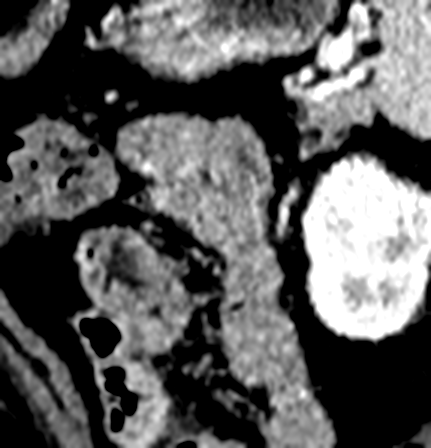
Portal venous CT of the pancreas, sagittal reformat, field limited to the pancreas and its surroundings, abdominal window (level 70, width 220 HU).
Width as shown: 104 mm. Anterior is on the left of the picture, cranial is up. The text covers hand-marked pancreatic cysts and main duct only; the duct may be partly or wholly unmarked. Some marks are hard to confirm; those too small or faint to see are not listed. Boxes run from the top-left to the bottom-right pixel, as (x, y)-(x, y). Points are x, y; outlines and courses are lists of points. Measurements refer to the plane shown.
{"cysts": "Pancreatic cystic lesion, about 6 by 5 mm in this plane.", "position": "Cyst at (300, 127)-(322, 147).", "impression": "6 mm cystic lesion in the pancreas."}